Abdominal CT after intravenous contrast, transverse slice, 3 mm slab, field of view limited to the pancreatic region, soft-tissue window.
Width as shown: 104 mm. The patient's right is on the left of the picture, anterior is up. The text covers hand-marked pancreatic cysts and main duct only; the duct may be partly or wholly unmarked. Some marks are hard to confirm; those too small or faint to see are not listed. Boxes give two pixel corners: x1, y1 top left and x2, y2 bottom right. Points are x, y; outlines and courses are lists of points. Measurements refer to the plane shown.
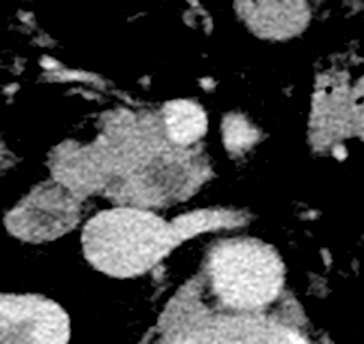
- Cysts: There is a pancreatic cyst, measuring about 1.3 x 1.0 cm on this slice.
- Measurements: It measures about 40 HU, against about 80 HU in the tissue around it.
- Position: Cyst: x1=145 y1=157 x2=187 y2=196.
- Impression: Pancreatic cyst.